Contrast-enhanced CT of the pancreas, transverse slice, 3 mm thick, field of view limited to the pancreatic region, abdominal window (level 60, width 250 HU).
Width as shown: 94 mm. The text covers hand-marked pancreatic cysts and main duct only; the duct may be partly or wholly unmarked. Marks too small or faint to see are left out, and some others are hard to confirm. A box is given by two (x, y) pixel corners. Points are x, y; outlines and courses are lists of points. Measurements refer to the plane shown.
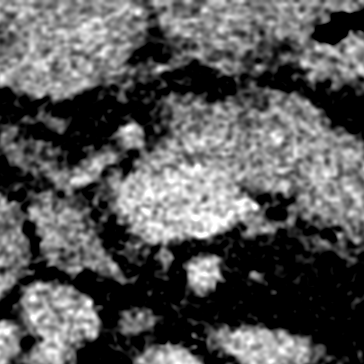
There is a pancreatic cyst, measuring about 9 by 6 mm on this slice. Its attenuation is about 10 HU. Outline of the cyst: (244, 92) (260, 92) (264, 94) (266, 100) (260, 112) (252, 115) (238, 113) (234, 106) (234, 97).